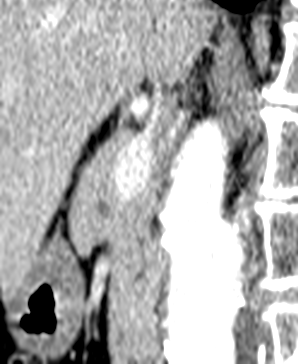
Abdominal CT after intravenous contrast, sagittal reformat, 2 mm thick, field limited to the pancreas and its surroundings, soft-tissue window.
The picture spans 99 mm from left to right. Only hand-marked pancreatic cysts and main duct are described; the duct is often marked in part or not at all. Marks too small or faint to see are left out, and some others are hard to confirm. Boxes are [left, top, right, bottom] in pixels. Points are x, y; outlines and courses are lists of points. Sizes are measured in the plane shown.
FINDINGS: Pancreatic cystic lesion, about 7 x 4 mm in this plane. The main pancreatic duct is cut across, about 2 mm in caliber. Position of the cyst: [149, 216, 160, 235]. Main duct: (102, 208).
Summary: Pancreatic cystic lesion. Main pancreatic duct up to about 2 mm in this view.